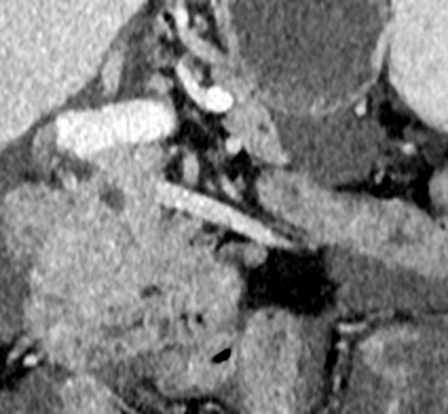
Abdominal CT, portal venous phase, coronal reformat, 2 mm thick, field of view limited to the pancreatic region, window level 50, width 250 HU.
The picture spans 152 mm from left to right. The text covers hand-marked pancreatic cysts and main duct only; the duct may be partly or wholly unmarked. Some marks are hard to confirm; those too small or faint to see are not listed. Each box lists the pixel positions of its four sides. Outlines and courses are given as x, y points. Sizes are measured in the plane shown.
Findings: This plane shows a cyst in the pancreas, about 11 by 8 mm. Its attenuation is about 20 HU. The main duct crosses this plane, about 3 mm wide. Position of the cyst: left=99, top=182, right=123, bottom=212. Main duct at (260, 126).
Summary: Pancreatic cyst. Main pancreatic duct up to about 3 mm in this view.